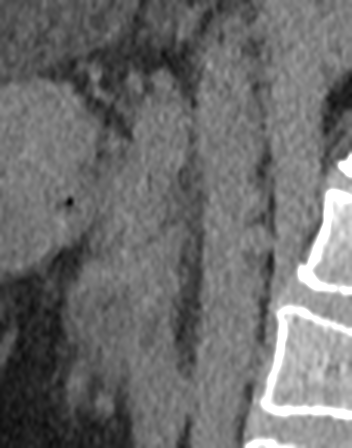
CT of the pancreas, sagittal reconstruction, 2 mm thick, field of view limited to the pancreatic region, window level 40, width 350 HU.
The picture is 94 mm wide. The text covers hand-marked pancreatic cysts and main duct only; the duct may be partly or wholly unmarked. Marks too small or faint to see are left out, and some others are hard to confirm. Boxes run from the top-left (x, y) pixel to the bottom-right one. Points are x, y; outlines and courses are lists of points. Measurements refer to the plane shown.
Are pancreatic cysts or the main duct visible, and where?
Pancreatic cyst, about 1.8 x 1.5 cm in this plane. It measures about 5 HU. The edge of the cyst runs through 88,289 93,293 98,289 103,289 109,293 118,291 128,293 134,311 134,326 105,342 86,342 83,339 83,326 76,315 76,307 73,300.